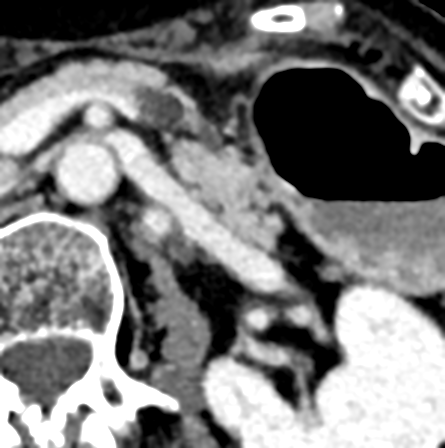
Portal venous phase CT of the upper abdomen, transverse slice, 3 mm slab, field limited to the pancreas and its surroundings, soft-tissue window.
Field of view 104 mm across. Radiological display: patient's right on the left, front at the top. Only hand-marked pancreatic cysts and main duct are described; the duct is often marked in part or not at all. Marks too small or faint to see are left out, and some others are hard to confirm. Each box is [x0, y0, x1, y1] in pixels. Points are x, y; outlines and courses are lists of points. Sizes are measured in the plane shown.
This slice shows a cyst in the pancreas, about 12 by 8 mm. It measures about 5 HU. The main duct is cut in two separate segments on this slice, about 3 mm in caliber. The edge of the cyst runs through 146,88 171,95 182,104 184,112 175,125 166,127 156,124 143,113 137,93. First duct segment at (211, 142). Position of the second duct segment: (253, 204).